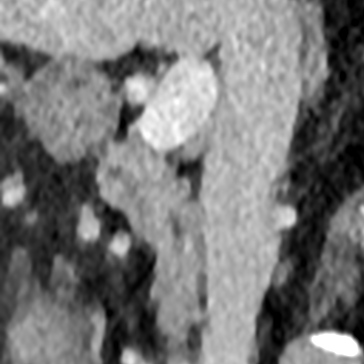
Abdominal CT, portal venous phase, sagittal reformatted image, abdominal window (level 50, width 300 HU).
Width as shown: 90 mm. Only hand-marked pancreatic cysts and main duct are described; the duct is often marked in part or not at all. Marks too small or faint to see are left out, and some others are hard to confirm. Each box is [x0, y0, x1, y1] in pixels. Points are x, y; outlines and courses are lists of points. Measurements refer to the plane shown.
On this image: A cyst is seen in the pancreas; it measures about 4 mm here. The main pancreatic duct is cut across, about 3 mm wide. Position of the cyst: (113, 172). Main duct: (177, 229).
Summary: Pancreatic cyst. Main duct up to about 3 mm wide where seen.